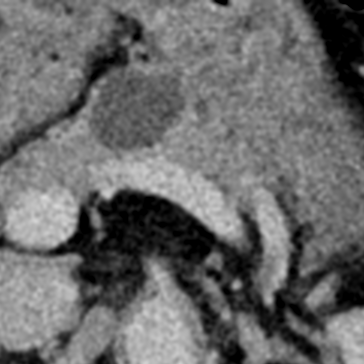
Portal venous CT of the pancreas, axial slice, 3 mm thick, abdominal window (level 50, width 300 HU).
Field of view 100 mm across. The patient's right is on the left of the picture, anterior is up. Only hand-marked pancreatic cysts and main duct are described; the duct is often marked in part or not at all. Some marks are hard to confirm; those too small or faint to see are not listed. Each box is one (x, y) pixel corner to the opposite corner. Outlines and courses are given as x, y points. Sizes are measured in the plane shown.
FINDINGS: There is a pancreatic cystic lesion, measuring about 29 by 23 mm on this slice. Its attenuation is about 10 HU. Position of the cyst: (89, 69) to (185, 153).
Impression: 29 mm cystic lesion in the pancreas.